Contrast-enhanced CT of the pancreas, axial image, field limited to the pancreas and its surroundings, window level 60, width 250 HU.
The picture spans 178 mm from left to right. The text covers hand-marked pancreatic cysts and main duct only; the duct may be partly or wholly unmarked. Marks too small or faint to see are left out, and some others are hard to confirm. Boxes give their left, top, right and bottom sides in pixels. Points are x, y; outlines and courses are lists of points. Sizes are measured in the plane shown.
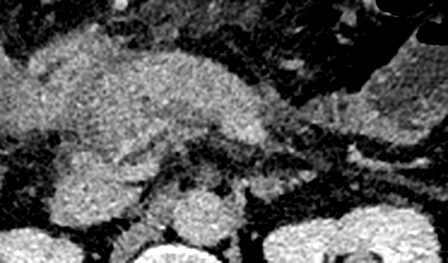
A cystic lesion is seen in the pancreas; it measures about 4 mm here. Cyst: (145, 99).